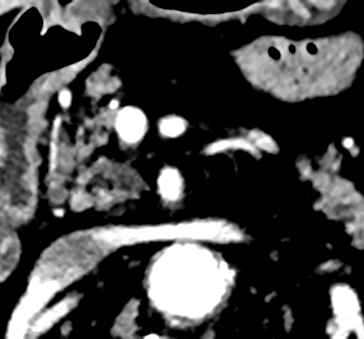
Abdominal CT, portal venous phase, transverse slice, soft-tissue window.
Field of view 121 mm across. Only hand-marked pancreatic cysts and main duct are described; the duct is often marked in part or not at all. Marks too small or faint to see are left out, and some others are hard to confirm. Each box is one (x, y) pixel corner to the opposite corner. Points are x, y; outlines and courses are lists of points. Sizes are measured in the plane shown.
- Cysts: This slice shows a cystic lesion in the pancreas, about 12 by 8 mm.
- Measurements: It measures about 25 HU.
- Position: The edge of the cyst runs through 116,166 122,166 133,171 141,182 139,187 131,190 124,190 116,187 110,174 110,170.
- Impression: Cystic lesion in the pancreas.